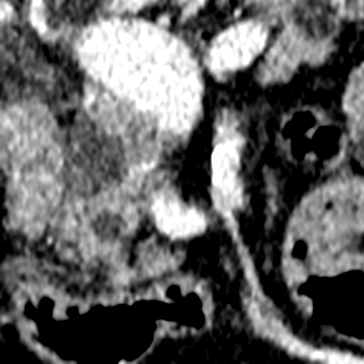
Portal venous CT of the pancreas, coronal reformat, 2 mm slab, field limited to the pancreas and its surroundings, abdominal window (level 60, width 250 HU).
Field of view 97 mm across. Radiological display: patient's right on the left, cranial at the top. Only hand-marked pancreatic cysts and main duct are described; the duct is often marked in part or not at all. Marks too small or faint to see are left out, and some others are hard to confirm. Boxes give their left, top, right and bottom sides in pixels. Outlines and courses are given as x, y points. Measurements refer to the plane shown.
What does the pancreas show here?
Two pancreatic cysts are seen on this plane. They are listed from left to right on the picture. The first is about 2.2 x 1.8 cm. The second measures about 13 x 12 mm. The picture's edge cuts through the second. The first measures about 15 HU, against about 80 HU in the tissue around it. The second measures about 5 HU. Outline of the first cyst: (72, 134) (117, 135) (123, 145) (126, 173) (122, 179) (90, 198) (84, 199) (74, 194) (64, 200) (62, 194) (65, 185) (72, 183) (79, 186) (82, 182) (78, 169) (71, 159) (76, 149) (75, 144) (69, 139) (69, 135). Outline of the second cyst: (303, 0) (331, 0) (335, 8) (329, 19) (335, 27) (330, 32) (315, 39) (306, 39) (296, 23) (294, 13) (295, 7).